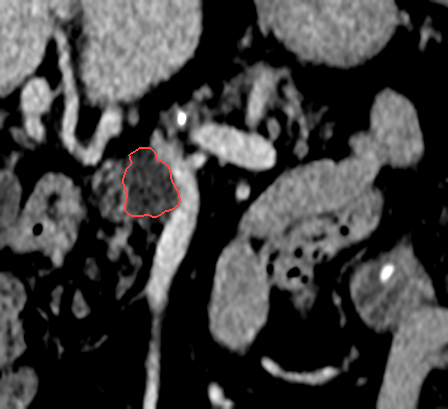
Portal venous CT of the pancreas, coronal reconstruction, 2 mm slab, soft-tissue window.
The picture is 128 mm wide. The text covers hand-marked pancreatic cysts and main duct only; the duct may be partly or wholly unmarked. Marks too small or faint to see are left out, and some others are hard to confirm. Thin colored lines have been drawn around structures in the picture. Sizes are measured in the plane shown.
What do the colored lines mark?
The red outline marks a pancreatic cyst. A cyst is seen in the pancreas; it measures about 20 x 15 mm here. Its attenuation is about 10 HU.